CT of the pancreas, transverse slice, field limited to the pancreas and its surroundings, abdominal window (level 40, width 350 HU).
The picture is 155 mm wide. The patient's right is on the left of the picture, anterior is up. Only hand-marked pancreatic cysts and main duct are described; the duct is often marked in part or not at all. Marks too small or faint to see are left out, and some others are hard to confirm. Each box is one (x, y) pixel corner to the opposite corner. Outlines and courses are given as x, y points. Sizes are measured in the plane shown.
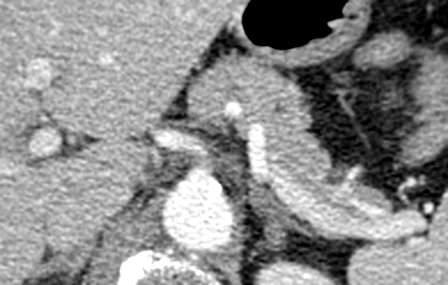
Findings: A cyst is seen in the pancreas; it measures about 4 mm here. Cyst: (279, 108).
IMPRESSION: Pancreatic cyst.